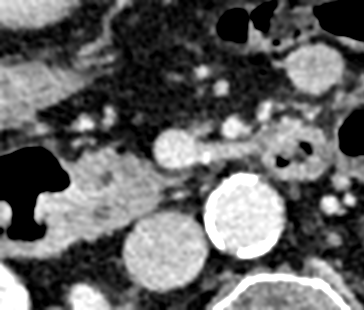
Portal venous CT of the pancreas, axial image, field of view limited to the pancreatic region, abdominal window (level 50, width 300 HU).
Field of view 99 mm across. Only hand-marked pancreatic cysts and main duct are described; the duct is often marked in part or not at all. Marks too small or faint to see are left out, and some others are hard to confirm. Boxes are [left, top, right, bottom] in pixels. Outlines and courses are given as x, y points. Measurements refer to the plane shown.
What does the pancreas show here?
This slice shows a cyst in the pancreas, about 3 mm. Position of the cyst: (107, 177).